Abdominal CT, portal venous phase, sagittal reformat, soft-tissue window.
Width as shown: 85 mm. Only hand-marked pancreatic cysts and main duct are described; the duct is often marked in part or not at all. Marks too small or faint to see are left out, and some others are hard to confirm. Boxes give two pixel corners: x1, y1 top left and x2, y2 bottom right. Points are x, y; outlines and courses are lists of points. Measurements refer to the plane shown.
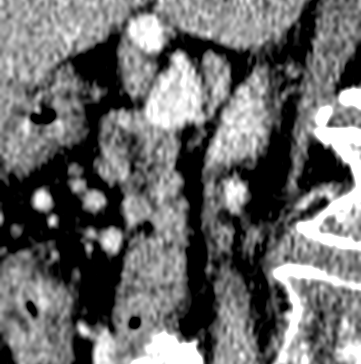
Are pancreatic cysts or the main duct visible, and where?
The main pancreatic duct is cut across, about 5 mm in caliber. Position of the main duct: (133, 148).